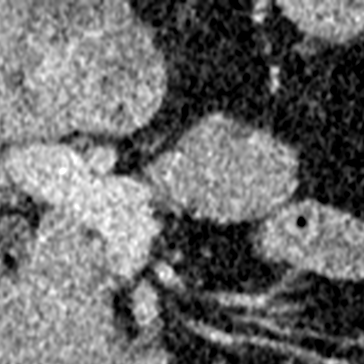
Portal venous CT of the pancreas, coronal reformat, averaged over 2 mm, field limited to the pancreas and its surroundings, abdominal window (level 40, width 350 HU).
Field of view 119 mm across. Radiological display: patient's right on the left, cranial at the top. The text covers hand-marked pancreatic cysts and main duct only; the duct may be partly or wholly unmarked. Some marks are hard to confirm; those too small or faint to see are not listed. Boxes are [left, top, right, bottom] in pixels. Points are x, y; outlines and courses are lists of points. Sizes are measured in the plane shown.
Description: A cyst is seen in the pancreas; it measures about 7 by 5 mm here. Cyst at [229, 125, 248, 138].
Summary: Pancreatic cyst.